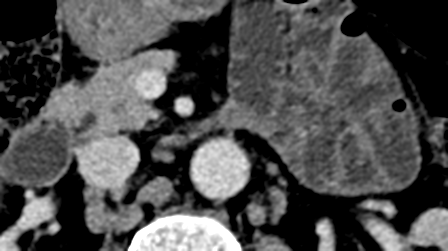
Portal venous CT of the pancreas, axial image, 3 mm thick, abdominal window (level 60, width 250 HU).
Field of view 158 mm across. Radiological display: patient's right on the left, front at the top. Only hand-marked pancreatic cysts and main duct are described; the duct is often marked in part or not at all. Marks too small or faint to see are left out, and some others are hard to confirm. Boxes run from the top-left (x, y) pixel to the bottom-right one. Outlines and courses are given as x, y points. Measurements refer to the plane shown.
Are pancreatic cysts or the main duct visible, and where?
This slice does not pass through a cyst. The main pancreatic duct is cut across, about 3 mm in caliber. Main duct: (115, 109).